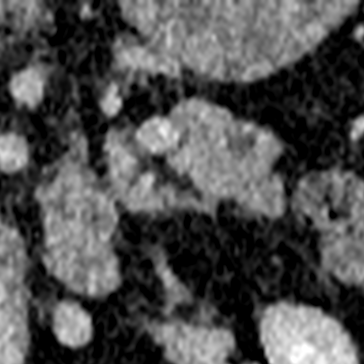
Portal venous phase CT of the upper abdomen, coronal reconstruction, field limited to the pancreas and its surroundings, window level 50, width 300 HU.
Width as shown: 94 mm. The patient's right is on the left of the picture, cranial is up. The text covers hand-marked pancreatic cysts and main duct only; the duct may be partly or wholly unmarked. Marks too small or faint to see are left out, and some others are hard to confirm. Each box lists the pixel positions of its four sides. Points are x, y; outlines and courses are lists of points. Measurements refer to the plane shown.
There is a pancreatic cyst, measuring about 10 x 8 mm on this plane. It measures about 15 HU. The edge of the cyst runs through (236, 123) (252, 133) (256, 138) (252, 150) (240, 159) (230, 153) (225, 133) (227, 128).